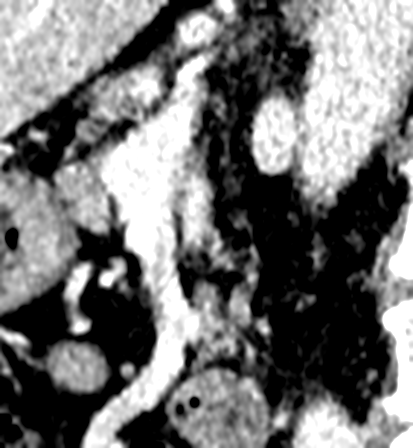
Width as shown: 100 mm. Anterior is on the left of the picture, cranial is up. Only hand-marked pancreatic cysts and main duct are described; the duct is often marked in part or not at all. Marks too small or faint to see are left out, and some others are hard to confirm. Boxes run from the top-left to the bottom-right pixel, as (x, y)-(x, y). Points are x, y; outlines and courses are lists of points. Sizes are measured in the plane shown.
Portal venous CT of the pancreas, sagittal reconstruction, 2 mm thick, field limited to the pancreas and its surroundings, soft-tissue window.
FINDINGS: Pancreatic cystic lesion, about 4 mm in this plane. Position of the cyst: (236, 246).
Summary: Cystic lesion in the pancreas.